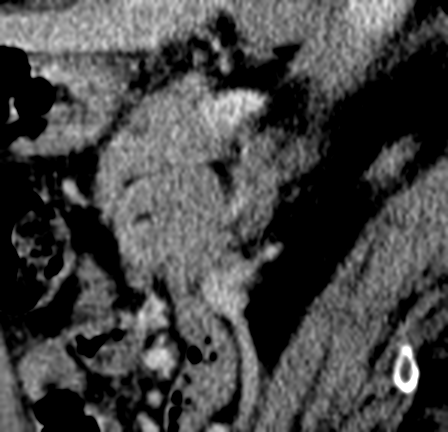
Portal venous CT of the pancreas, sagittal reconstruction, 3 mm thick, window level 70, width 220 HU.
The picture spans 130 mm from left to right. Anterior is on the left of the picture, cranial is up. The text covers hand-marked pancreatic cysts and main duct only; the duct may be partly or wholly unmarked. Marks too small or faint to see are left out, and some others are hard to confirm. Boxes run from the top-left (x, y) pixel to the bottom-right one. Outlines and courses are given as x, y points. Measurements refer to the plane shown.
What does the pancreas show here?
This plane does not pass through a cyst. The main pancreatic duct is cut across, about 3 mm in caliber. Main duct at (138, 130).